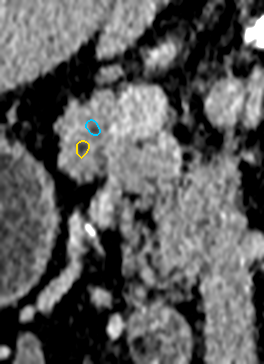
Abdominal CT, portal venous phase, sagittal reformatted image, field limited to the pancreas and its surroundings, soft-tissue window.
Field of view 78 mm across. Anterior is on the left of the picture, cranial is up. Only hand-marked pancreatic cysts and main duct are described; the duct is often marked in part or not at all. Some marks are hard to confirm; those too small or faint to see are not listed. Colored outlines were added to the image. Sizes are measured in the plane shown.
Findings: The structure outlined in yellow is a cystic lesion of the pancreas. The blue outline marks the main pancreatic duct. A cyst is seen in the pancreas; it measures about 4 mm here. It lies about 4 mm from the main duct. The main pancreatic duct is cut across, about 2 mm wide.
Summary: Pancreatic cyst. Main duct up to about 2 mm wide where seen.